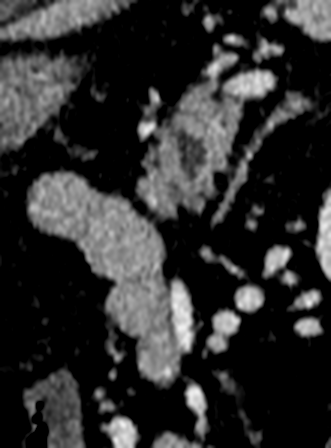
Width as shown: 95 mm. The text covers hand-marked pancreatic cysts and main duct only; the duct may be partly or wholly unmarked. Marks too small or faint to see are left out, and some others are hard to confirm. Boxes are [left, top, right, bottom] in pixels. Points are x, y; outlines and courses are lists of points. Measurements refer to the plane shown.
Portal venous phase CT of the upper abdomen, sagittal reconstruction, field of view limited to the pancreatic region, window level 60, width 250 HU.
{"cysts": "There is a pancreatic cystic lesion, measuring about 16 by 8 mm on this plane.", "measurements": "Its attenuation is about -5 HU.", "position": "The edge of the cyst runs through 168,128 184,129 190,135 196,136 203,141 206,152 204,163 192,177 184,174 181,168 177,144 174,138 169,134.", "impression": "Pancreatic cystic lesion."}